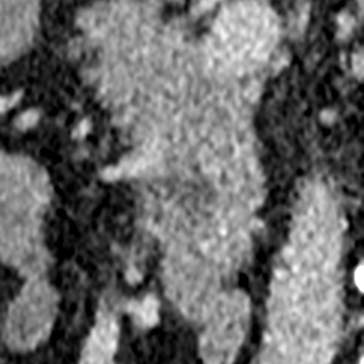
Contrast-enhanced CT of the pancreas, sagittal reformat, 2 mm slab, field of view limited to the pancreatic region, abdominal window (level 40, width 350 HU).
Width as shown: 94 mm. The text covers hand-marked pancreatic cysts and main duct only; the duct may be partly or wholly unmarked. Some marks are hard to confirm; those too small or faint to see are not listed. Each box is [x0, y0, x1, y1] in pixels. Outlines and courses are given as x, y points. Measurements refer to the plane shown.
Description: This plane shows two cysts in the pancreas. They are listed from left to right on the picture. The first is about 1.4 x 1.0 cm. The second measures about 3 mm. The attenuation of the first is about 10 HU; the surrounding tissue measures about 60 HU. First cyst: [161, 178, 214, 215]. Second cyst: (207, 84).
Conclusion: Two pancreatic cysts in this view.